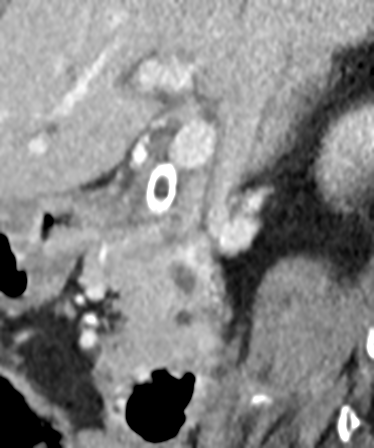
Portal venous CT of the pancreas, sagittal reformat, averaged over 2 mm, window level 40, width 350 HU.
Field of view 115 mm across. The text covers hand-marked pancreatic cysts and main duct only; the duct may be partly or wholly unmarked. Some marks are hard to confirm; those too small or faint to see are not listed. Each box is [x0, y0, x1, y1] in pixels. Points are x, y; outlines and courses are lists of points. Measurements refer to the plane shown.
The main pancreatic duct is cut across, about 3 mm wide. Position of the main duct: (183, 317).